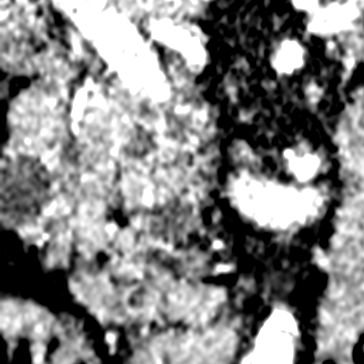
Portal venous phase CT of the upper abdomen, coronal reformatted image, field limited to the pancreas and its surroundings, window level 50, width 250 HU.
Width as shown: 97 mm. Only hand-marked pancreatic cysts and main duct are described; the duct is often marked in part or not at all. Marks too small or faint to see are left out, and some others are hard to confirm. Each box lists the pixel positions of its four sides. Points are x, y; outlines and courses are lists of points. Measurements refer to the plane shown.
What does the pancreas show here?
There are three pancreatic cystic lesions in view. They are listed from left to right, the upper first where one lies above another. The first measures about 9 x 8 mm. The second is about 8 x 5 mm. The third is about 11 by 8 mm. The third measures about 15 HU. First cyst at left=124, top=127, right=154, bottom=160. Second cyst at left=165, top=112, right=187, bottom=138. Position of the third cyst: left=149, top=202, right=188, bottom=230.